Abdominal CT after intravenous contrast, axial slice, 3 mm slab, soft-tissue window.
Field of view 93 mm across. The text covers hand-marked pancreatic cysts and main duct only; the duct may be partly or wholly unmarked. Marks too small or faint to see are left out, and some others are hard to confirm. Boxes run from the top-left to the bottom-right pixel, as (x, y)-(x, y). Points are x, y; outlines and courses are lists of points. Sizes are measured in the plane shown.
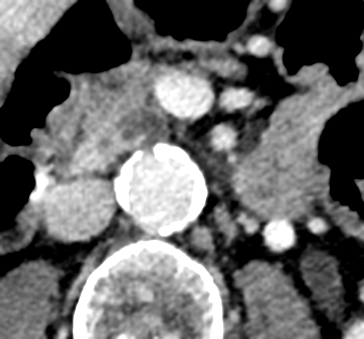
On this image: Pancreatic cystic lesion, about 10 by 6 mm in this plane. Its attenuation is about 25 HU. Outline of the cyst: (143, 112) (154, 112) (159, 116) (164, 130) (163, 135) (150, 136) (140, 133) (128, 136) (126, 134) (127, 125).
Conclusion: Pancreatic cystic lesion, up to 10 mm.